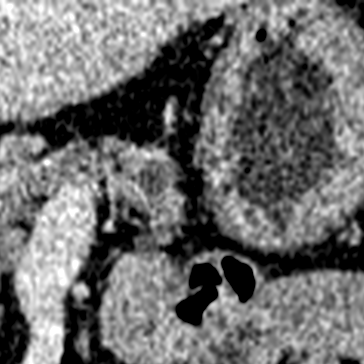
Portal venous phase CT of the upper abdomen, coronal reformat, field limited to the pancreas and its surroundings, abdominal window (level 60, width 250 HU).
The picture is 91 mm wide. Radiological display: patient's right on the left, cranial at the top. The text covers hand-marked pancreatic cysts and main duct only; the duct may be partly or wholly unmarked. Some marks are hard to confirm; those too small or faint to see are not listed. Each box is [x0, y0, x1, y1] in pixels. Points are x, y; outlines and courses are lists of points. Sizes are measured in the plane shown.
Pancreatic cystic lesion, about 9 x 7 mm in this plane. It measures about 15 HU. The edge of the cyst runs through 151,162 156,162 160,166 161,174 166,182 165,190 155,197 147,195 143,190 139,175 141,169.